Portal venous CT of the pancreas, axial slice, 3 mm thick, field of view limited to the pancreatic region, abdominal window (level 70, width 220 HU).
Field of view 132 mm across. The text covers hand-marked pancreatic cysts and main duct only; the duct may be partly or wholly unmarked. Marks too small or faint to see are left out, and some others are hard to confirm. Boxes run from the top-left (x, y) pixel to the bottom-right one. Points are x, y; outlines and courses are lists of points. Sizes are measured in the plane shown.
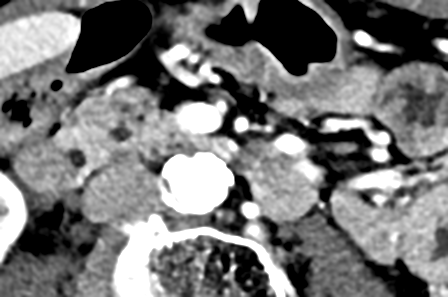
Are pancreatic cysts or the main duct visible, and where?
No pancreatic cyst is seen on this slice. The main duct crosses this plane, about 5 mm in diameter. Main duct at (121, 134).